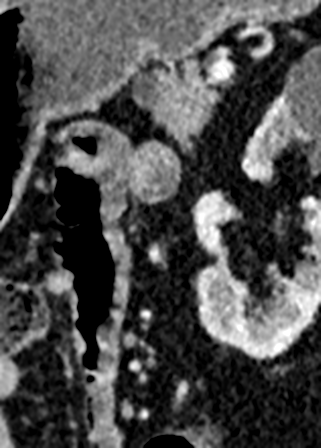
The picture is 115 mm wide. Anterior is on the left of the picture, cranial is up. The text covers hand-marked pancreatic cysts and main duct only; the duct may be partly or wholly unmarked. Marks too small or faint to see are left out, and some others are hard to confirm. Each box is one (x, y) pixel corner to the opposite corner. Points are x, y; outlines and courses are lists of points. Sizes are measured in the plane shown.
Portal venous phase CT of the upper abdomen, sagittal reformat, averaged over 2 mm, window level 40, width 350 HU.
{"cysts": "Pancreatic cyst, about 12 x 10 mm in this plane.", "measurements": "Its attenuation is about -5 HU.", "main duct": "The main duct crosses this plane, about 2 mm in caliber.", "position": "Position of the cyst: (133, 72) to (159, 103). Position of the main duct: (184, 98).", "impression": "Pancreatic cyst. Main pancreatic duct up to about 2 mm in this view."}